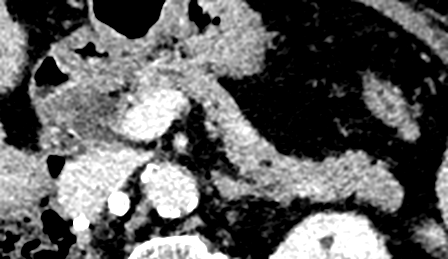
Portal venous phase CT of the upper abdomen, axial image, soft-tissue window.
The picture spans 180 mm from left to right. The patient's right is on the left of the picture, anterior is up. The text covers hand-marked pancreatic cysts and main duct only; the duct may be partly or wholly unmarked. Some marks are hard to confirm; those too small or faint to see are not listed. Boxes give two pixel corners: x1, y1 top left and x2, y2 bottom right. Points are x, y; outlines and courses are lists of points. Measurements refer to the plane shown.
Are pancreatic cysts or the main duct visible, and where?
A cyst is seen in the pancreas; it measures about 5 mm here. A 12 mm stretch of the main pancreatic duct lies in the plane, about 2 mm in diameter. Cyst at (266, 162). The main duct runs through 162,71 181,75.